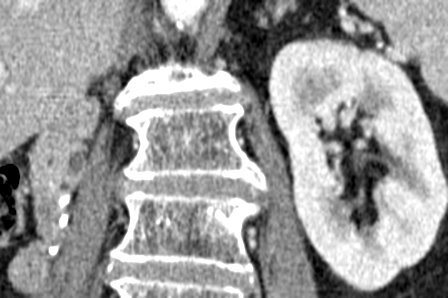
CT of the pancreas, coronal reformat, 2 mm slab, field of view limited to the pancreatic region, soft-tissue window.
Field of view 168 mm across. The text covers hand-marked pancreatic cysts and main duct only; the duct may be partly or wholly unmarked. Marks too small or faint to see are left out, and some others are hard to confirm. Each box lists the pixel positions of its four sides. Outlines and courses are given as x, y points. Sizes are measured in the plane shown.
No pancreatic cyst is seen on this plane. The main pancreatic duct is cut across, about 3 mm in diameter. Position of the main duct: (64, 186).